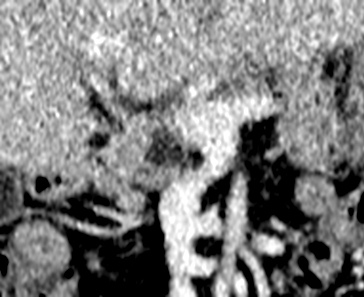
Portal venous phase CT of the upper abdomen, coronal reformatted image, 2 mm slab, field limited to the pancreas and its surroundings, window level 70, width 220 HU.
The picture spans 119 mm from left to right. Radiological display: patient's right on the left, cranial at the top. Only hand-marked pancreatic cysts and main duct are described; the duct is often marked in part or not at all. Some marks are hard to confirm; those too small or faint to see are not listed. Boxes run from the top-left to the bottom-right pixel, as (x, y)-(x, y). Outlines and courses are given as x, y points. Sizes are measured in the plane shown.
{"cysts": "This plane shows a cyst in the pancreas, about 1.4 x 1.3 cm.", "measurements": "It measures about 10 HU.", "position": "Cyst: (143, 128)-(183, 166).", "impression": "Cyst in the pancreas."}